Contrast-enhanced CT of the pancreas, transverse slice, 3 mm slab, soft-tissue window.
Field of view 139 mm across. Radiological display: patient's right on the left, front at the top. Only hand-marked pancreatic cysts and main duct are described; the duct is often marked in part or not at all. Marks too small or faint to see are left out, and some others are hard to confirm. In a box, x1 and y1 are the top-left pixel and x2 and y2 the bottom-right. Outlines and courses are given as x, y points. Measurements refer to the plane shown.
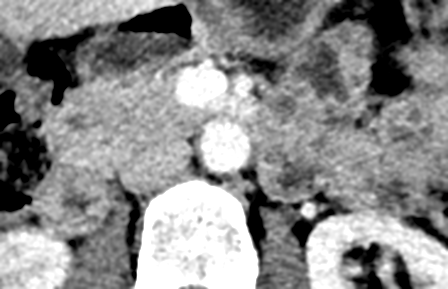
- Cysts: A cystic lesion is seen in the pancreas; it measures about 6 by 5 mm here.
- Position: Cyst: x1=66 y1=114 x2=83 y2=129.
- Impression: Pancreatic cystic lesion.